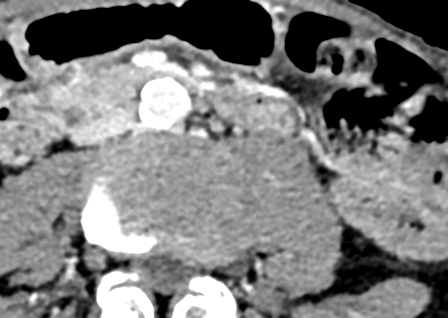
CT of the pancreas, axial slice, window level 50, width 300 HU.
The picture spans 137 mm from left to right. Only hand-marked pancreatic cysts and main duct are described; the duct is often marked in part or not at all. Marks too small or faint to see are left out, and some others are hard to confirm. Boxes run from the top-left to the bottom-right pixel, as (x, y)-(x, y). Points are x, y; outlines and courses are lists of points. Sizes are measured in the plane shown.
Description: No pancreatic cyst is seen on this slice. The main duct crosses this plane, about 3 mm in caliber. Position of the main duct: (71, 119).
Conclusion: Main duct up to about 3 mm wide where seen.